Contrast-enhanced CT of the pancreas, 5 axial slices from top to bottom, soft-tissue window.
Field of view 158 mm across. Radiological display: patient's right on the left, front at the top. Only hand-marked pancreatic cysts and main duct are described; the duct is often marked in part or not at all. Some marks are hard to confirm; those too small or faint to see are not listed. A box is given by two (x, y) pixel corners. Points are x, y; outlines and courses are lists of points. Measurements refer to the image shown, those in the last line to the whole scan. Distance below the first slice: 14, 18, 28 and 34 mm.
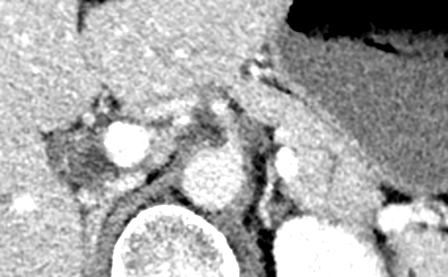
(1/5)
This slice does not pass through a cyst. An 11 mm stretch of the main pancreatic duct lies in the plane, about 3 mm wide. Course of the main duct: (330, 180) (333, 157).
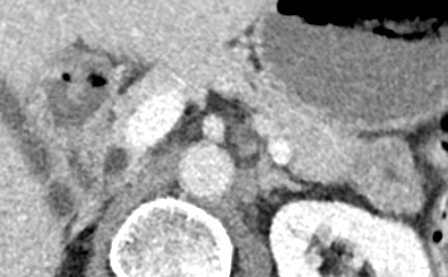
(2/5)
This slice does not pass through a cyst. The main duct crosses this plane, about 2 mm wide. Position of the main duct: (254, 87).
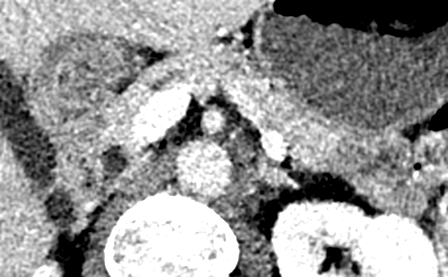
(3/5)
This slice does not pass through a cyst. The main pancreatic duct meets this plane in two places, about 3 mm wide. The first duct segment runs through (154, 87) (174, 72). Position of the second duct segment: (234, 65).
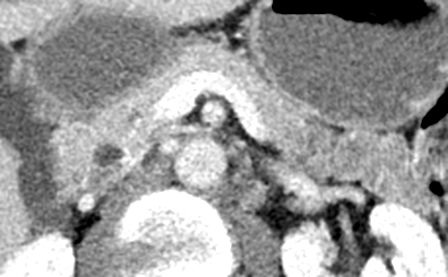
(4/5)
The main pancreatic duct is cut across, about 2 mm wide. Position of the main duct: (130, 119).
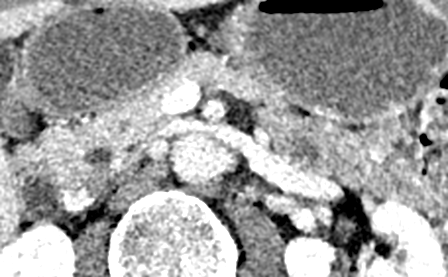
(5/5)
This slice shows a cystic lesion in the pancreas, about 4 mm. Cyst: (123, 125).
Impression: Pancreatic cystic lesion, up to 5 mm. The main duct measures up to about 3 mm.